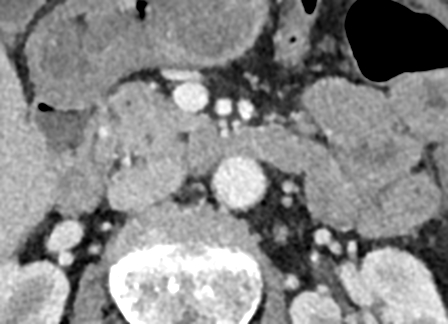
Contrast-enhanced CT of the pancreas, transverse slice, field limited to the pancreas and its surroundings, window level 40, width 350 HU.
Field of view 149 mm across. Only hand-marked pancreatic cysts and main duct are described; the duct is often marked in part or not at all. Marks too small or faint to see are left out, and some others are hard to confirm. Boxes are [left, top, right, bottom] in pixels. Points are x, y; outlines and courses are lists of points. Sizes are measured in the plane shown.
The main pancreatic duct is cut across, about 2 mm in caliber. Main duct at (148, 138).